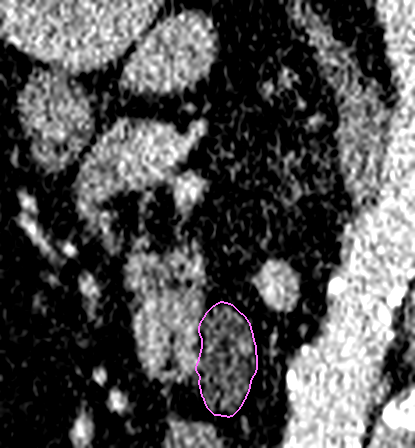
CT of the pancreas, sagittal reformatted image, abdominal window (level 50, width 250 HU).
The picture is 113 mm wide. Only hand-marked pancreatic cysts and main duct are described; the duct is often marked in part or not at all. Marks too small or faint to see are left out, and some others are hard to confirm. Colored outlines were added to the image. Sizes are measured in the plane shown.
Description: The pink outline marks a pancreatic cyst. There is a pancreatic cystic lesion, measuring about 31 x 16 mm on this plane. Its attenuation is about 5 HU.
Conclusion: Pancreatic cystic lesion, up to 31 mm.